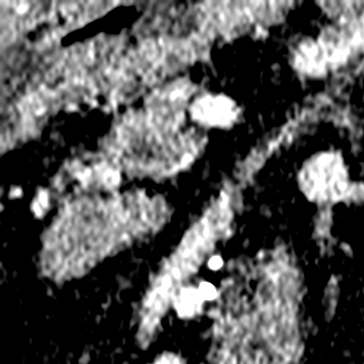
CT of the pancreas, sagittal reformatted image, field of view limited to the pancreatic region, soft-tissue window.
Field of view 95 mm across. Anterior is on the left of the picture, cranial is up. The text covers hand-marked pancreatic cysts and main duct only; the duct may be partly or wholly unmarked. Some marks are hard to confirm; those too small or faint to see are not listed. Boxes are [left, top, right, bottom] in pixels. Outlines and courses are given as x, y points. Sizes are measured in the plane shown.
Findings: This plane shows a cyst in the pancreas, about 5 mm. Cyst: [133, 137, 146, 156].
Impression: Pancreatic cyst.